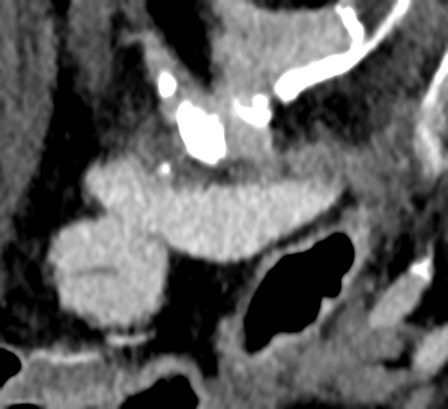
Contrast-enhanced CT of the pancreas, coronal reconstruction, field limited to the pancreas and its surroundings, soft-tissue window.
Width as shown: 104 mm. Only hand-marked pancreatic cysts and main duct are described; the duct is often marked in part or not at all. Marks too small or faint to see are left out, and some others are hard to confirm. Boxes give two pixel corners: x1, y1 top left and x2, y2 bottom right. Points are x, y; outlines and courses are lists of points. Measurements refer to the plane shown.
This plane does not pass through a cyst. A 10 mm stretch of the main pancreatic duct lies in the plane, about 2 mm wide. The main duct runs through 82,272 109,270.